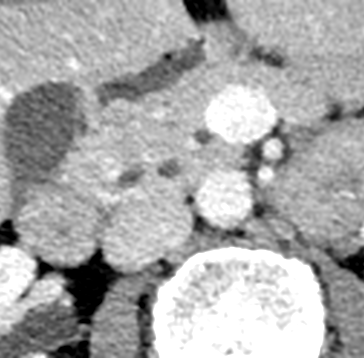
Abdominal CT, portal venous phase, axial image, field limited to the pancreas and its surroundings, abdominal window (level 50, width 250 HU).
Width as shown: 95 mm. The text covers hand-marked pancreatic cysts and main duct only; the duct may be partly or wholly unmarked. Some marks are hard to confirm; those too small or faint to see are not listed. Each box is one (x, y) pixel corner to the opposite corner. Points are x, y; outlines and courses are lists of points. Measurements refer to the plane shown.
Pancreatic cyst, about 4 mm in this plane. Cyst at (202, 137).